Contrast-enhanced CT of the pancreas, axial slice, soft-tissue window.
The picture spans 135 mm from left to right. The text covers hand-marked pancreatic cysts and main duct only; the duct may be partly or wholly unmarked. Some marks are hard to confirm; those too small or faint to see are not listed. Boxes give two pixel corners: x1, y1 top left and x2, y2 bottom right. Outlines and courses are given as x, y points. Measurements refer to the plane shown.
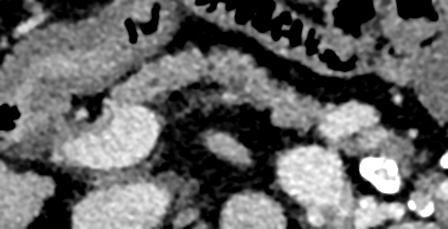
FINDINGS: This slice shows a cystic lesion in the pancreas, about 3 mm. Position of the cyst: (155, 81).
Summary: Cystic lesion in the pancreas.